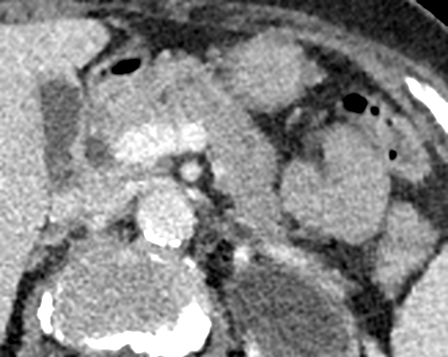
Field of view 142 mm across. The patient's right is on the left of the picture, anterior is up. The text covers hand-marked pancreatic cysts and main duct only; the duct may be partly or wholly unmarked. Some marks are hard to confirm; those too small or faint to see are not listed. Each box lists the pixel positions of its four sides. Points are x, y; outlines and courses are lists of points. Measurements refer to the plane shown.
Contrast-enhanced CT of the pancreas, transverse slice, soft-tissue window.
This slice does not pass through a cyst. The main duct is cut in four separate segments on this slice, 2 to 4 mm in caliber. First duct segment: (163, 98). Position of the second duct segment: (189, 80). Position of the third duct segment: (214, 104). The fourth duct segment runs through (242, 137) (248, 144).